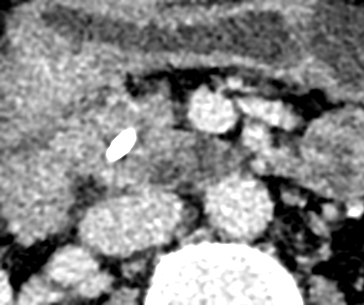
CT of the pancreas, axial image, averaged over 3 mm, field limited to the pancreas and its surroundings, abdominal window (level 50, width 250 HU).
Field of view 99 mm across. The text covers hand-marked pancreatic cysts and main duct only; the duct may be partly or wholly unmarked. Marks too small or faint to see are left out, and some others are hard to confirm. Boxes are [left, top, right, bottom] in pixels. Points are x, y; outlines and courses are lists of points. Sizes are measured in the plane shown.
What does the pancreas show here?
A single pancreatic lesion appears as two separate cystic areas that join on other planes. From left to right on the picture: The first measures about 9 x 7 mm. The second is about 8 x 4 mm. The first comes within 1 mm of the main duct here. The second lies less than 1 mm from the main pancreatic duct on this image. The main pancreatic duct runs in this plane for about 11 mm, about 4 mm in caliber. First part: [148, 161, 179, 184]. Second part at [191, 138, 206, 168]. The main duct runs through 181,167 210,171.